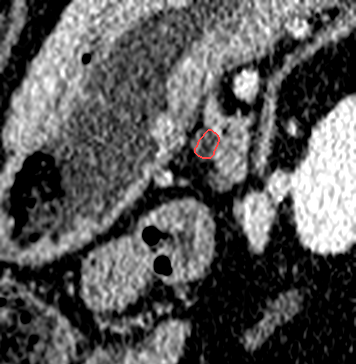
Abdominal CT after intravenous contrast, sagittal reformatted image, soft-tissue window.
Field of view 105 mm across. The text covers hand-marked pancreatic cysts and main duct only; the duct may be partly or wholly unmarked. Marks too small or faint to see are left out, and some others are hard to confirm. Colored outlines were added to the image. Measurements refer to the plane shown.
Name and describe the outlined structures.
The red outline marks a pancreatic cyst. A cystic lesion is seen in the pancreas; it measures about 8 by 5 mm here.